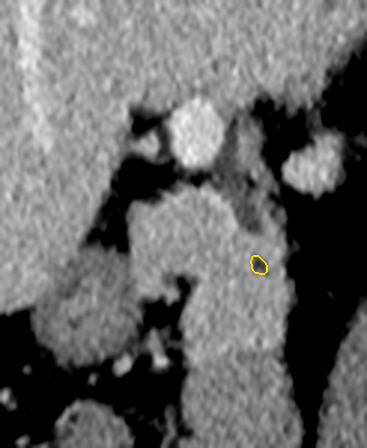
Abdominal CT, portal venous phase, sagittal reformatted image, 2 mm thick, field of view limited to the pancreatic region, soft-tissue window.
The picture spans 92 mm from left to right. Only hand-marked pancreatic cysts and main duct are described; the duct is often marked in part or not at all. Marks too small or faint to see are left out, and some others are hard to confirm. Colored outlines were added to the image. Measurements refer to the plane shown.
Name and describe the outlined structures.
The yellow outline marks the main pancreatic duct. This plane does not pass through a cyst. The main duct crosses this plane, about 3 mm wide.